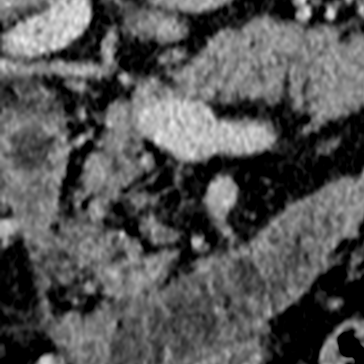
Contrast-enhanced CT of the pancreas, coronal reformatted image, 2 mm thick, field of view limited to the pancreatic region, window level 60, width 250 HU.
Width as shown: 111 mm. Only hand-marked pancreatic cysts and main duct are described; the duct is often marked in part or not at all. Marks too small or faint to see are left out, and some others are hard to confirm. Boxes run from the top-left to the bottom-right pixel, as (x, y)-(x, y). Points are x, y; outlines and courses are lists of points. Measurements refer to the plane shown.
{"cysts": "A cystic lesion is seen in the pancreas; it measures about 4 mm here.", "position": "Position of the cyst: (114, 167).", "impression": "Pancreatic cystic lesion."}